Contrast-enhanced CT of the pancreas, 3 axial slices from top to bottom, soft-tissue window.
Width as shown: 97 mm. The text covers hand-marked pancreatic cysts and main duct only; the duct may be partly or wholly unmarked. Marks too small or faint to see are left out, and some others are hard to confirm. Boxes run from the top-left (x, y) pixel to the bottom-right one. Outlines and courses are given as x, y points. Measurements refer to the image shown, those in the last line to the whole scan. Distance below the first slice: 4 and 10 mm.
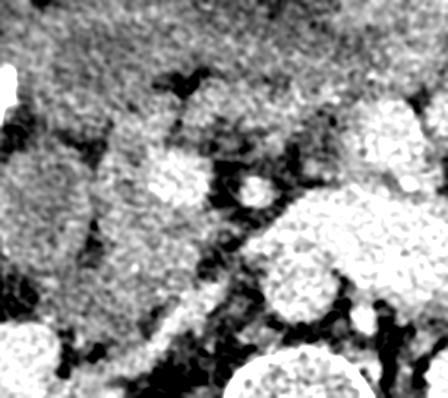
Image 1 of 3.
This slice shows a cyst in the pancreas, about 6 x 4 mm. Position of the cyst: (125, 144) to (144, 166).
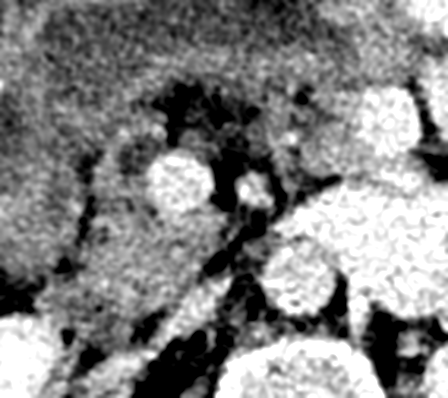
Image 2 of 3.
Pancreatic cyst, about 11 by 7 mm in this plane. It measures about 15 HU. Cyst: (118, 135) to (156, 179).
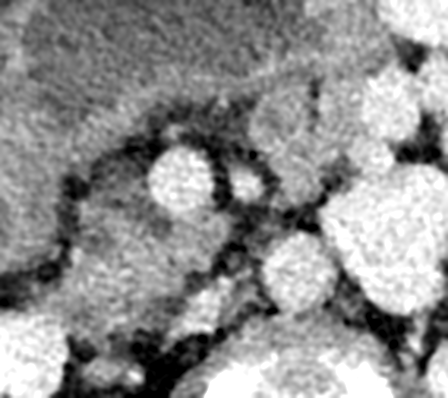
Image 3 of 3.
There is a pancreatic cyst, measuring about 5 mm on this slice. Position of the cyst: (102, 196) to (123, 209).
IMPRESSION: Largest pancreatic cyst up to 21 mm.